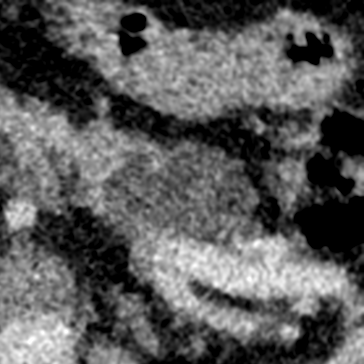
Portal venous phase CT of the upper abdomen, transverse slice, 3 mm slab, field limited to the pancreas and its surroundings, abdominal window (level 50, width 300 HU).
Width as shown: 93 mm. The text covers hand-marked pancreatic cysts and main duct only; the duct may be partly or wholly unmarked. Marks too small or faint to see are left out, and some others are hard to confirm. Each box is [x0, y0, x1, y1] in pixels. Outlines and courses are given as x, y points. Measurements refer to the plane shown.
This slice shows two cystic lesions in the pancreas. From left to right on the picture: The first measures about 11 by 4 mm. The first is cut off by the edge of the picture. The second measures about 42 by 26 mm. The second measures about 15 HU. Position of the first cyst: [0, 134, 16, 176]. Second cyst: [102, 140, 259, 254].